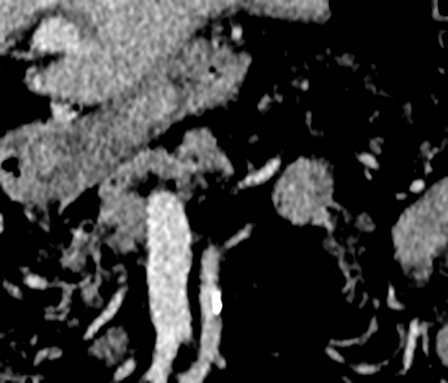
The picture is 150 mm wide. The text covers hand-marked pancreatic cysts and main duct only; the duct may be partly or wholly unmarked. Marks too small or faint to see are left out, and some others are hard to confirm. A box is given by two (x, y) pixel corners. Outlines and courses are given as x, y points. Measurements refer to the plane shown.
Abdominal CT, portal venous phase, coronal reconstruction, field limited to the pancreas and its surroundings, soft-tissue window.
There is a pancreatic cyst, measuring about 4 mm on this plane. Position of the cyst: (113, 181).